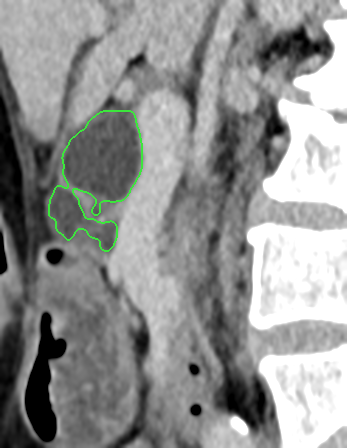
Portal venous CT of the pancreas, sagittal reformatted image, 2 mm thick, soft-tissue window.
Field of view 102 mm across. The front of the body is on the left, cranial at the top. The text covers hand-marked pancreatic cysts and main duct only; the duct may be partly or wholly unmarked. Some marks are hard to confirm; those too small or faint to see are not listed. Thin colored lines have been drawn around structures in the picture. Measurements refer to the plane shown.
The green outline marks a pancreatic cyst. There is a pancreatic cyst, measuring about 4.2 x 2.2 cm on this plane. Its attenuation is about 10 HU.